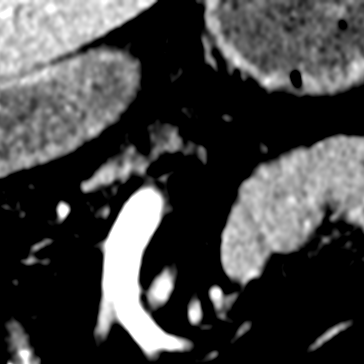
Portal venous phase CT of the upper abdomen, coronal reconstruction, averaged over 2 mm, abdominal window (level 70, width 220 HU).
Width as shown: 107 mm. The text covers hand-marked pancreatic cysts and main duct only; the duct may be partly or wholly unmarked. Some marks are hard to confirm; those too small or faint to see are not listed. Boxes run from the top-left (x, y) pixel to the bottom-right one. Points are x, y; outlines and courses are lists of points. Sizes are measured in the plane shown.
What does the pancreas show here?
This plane shows a cystic lesion in the pancreas, about 4 mm. Position of the cyst: (158, 137).